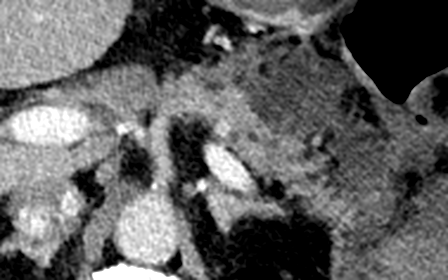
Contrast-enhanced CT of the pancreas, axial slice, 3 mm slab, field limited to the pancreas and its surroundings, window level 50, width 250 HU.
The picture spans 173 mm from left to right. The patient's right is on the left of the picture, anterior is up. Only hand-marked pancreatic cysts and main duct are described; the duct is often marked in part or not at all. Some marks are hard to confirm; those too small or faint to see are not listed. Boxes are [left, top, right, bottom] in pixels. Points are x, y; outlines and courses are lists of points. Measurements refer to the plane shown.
Findings: The main pancreatic duct is cut across, about 4 mm in caliber. Main duct: (252, 136).
Conclusion: Main pancreatic duct up to about 4 mm in this view.